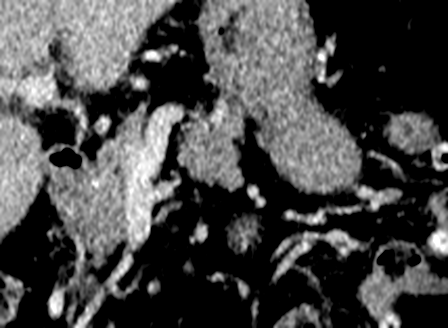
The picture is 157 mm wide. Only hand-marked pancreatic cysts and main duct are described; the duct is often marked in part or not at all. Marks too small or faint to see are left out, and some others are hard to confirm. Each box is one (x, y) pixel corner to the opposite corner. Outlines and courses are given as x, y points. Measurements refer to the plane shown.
Contrast-enhanced CT of the pancreas, coronal reformatted image, averaged over 2 mm, field limited to the pancreas and its surroundings, abdominal window (level 70, width 220 HU).
Findings: This plane does not pass through a cyst. The main duct is cut in two separate segments on this plane, about 3 mm in diameter. First duct segment: (117, 171). Second duct segment: (220, 151).
IMPRESSION: Main pancreatic duct up to about 3 mm in this view.